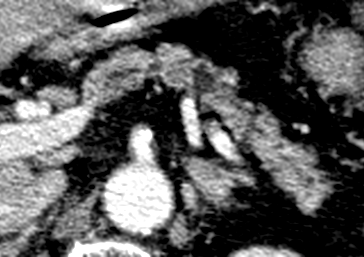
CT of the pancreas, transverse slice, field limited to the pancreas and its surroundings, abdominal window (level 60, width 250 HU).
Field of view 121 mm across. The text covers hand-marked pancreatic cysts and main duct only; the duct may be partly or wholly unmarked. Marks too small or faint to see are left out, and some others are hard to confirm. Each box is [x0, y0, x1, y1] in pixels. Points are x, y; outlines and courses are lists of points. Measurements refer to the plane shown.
Findings: A cyst is seen in the pancreas; it measures about 11 by 8 mm here. It measures about -5 HU, against about 50 HU in the tissue around it. The main pancreatic duct meets this plane in three places, about 3 mm in caliber. Cyst at [193, 65, 217, 96]. The first duct segment runs through 111,76 135,69. The second duct segment runs through 222,96 236,105. Third duct segment at (247, 121).
Conclusion: Cyst in the pancreas. Main pancreatic duct up to about 3 mm in this view.